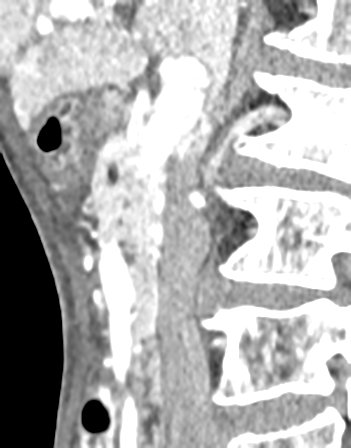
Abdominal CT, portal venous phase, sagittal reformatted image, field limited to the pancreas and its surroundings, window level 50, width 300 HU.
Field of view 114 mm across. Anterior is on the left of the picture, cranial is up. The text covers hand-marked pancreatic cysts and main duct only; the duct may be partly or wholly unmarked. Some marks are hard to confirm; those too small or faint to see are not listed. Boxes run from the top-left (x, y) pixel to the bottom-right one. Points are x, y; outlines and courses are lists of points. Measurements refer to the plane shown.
Description: This plane does not pass through a cyst. The main pancreatic duct is cut across, about 3 mm wide. Main duct at (112, 177).
Summary: Main duct up to about 3 mm wide where seen.